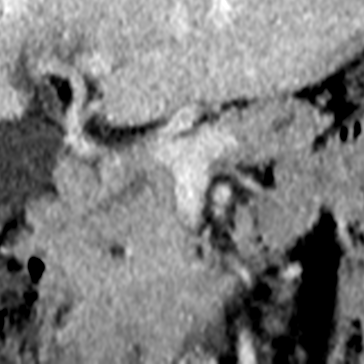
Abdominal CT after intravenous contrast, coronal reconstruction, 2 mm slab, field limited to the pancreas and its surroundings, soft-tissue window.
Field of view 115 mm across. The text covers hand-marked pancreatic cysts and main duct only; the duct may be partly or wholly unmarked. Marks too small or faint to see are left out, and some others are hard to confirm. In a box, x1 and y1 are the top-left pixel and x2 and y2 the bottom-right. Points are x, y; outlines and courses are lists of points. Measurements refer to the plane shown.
This plane shows a cystic lesion in the pancreas, about 6 x 5 mm. It lies about 10 mm from the main duct. The main pancreatic duct meets this plane in two places, about 4 mm wide. Position of the cyst: x1=108 y1=244 x2=124 y2=260. The first duct segment runs through 101,208 123,193 144,178. Position of the second duct segment: (286, 121).